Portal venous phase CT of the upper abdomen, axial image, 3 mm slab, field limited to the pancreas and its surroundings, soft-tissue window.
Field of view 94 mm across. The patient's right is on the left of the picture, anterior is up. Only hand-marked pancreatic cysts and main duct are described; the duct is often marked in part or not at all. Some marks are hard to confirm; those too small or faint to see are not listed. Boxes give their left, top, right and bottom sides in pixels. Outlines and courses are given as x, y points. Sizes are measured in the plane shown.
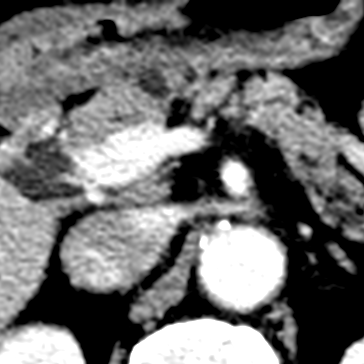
There is a pancreatic cystic lesion, measuring about 8 by 6 mm on this slice. Its attenuation is about 15 HU; the surrounding tissue measures about 65 HU. It lies about 8 mm from the main duct. The main pancreatic duct is cut across, about 2 mm in diameter. Cyst at left=139, top=70, right=165, bottom=96. Main duct at (118, 117).